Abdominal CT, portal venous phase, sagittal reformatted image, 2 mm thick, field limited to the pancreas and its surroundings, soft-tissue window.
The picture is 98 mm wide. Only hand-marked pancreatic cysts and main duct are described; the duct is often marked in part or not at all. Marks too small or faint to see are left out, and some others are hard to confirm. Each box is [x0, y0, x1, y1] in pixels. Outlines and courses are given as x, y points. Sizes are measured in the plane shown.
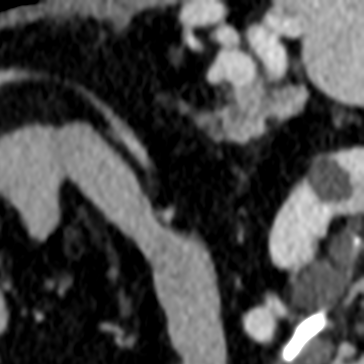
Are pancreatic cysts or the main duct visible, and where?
There are two pancreatic cystic lesions in view. From left to right on the picture: The first measures about 9 by 6 mm. The second measures about 3 mm. First cyst at [200, 113, 226, 139]. Position of the second cyst: (236, 117).